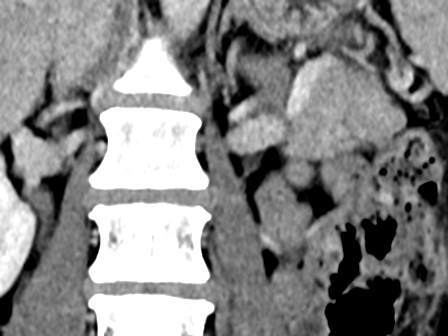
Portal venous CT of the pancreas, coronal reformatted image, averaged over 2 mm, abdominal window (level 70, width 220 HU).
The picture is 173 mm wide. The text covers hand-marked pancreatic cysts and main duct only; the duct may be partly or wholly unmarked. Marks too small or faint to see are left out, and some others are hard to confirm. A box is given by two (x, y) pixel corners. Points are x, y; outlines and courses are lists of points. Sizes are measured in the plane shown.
Findings: No pancreatic cyst is seen on this plane. The main duct crosses this plane, about 14 mm in caliber. Position of the main duct: (273, 82).
Conclusion: Main duct up to about 14 mm wide where seen.